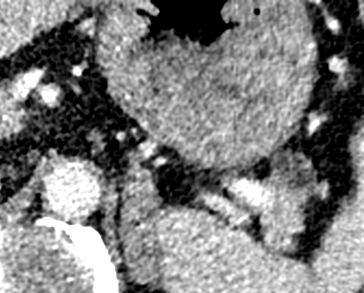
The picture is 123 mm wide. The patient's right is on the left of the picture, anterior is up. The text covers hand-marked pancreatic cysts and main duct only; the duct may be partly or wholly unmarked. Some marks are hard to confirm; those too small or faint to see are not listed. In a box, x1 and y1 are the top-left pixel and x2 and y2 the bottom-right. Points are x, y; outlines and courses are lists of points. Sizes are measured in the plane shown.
Portal venous phase CT of the upper abdomen, axial image, field limited to the pancreas and its surroundings, abdominal window (level 50, width 300 HU).
- Cysts: This slice shows a cyst in the pancreas, about 1.6 x 1.1 cm.
- Measurements: Its attenuation is about 10 HU.
- Position: Cyst: x1=271 y1=152 x2=314 y2=188.
- Impression: Pancreatic cyst, up to 16 mm.